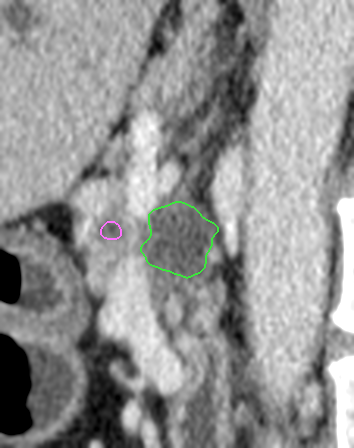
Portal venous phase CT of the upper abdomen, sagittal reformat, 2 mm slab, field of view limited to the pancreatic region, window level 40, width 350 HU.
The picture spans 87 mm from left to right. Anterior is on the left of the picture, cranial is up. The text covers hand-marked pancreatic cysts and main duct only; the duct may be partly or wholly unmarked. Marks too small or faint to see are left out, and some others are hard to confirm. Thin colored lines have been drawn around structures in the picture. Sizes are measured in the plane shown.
On this image: The structure outlined in green is a cystic lesion of the pancreas. The pink outline marks the main pancreatic duct. There is a pancreatic cyst, measuring about 19 x 18 mm on this plane. It measures about 10 HU, against about 70 HU in the tissue around it. The main pancreatic duct is cut across, about 4 mm in caliber.
Impression: Cyst in the pancreas. Main duct up to about 4 mm wide where seen.